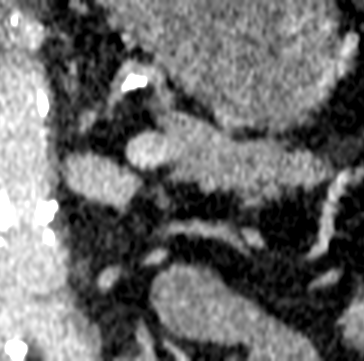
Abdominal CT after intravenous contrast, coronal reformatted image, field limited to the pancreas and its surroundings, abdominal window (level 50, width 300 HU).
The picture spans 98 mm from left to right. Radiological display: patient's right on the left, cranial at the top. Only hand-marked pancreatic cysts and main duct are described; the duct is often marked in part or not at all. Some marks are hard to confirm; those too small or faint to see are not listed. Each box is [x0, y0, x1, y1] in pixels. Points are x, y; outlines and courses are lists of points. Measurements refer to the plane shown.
Pancreatic cyst, about 4 mm in this plane. Position of the cyst: (249, 160).